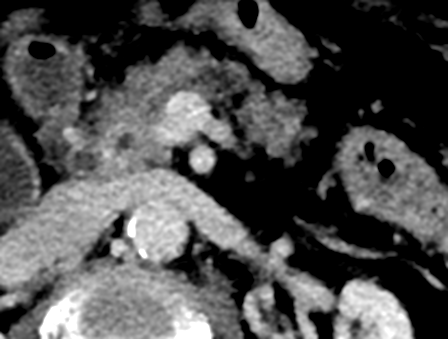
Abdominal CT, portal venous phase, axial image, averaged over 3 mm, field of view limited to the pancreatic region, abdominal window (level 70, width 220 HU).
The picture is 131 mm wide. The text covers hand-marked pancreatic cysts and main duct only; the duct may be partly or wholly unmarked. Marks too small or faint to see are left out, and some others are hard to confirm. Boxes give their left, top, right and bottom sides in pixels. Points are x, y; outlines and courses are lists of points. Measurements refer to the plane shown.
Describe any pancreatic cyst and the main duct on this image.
There is a pancreatic cyst, measuring about 6 x 4 mm on this slice. Cyst at left=117, top=132, right=132, bottom=148.